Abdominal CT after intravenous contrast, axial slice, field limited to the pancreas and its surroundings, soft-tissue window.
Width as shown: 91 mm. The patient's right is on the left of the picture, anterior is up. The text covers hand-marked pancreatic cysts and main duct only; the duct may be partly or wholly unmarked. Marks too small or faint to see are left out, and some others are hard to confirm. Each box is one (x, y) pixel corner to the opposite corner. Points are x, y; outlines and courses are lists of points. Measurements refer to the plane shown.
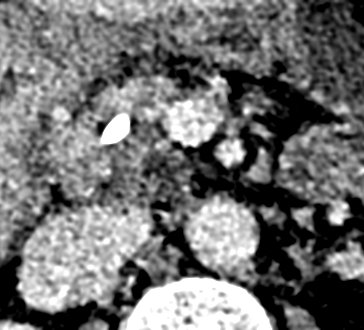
{"cysts": "One pancreatic cystic lesion appears as two separate parts on this slice. From left to right on the picture: The first is about 11 x 7 mm. The second measures about 9 x 7 mm.", "measurements": "The second lies less than 1 mm from the main pancreatic duct on this image.", "main duct": "The main duct crosses this plane, about 4 mm in diameter.", "position": "Outline of the first part: 111,163 124,170 120,194 107,204 98,204 93,199 92,188 97,181 110,173. Outline of the second part: 154,153 164,157 176,167 174,177 170,182 161,180 154,175 144,175 145,161. Main duct at (172, 190).", "impression": "Cystic lesion in the pancreas. Main pancreatic duct up to about 4 mm in this view."}